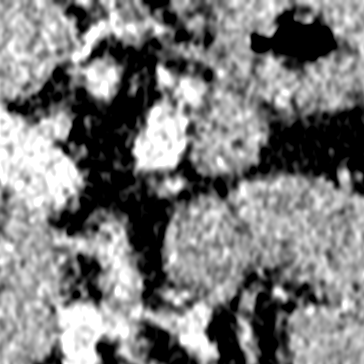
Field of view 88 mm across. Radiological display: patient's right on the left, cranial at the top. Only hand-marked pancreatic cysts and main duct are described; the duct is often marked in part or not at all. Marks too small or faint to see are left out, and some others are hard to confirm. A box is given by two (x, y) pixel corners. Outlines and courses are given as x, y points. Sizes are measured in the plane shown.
Portal venous phase CT of the upper abdomen, coronal reformat, window level 50, width 250 HU.
On this image: Pancreatic cystic lesion, about 3 mm in this plane. Cyst: (236, 143).
Conclusion: Cystic lesion in the pancreas.